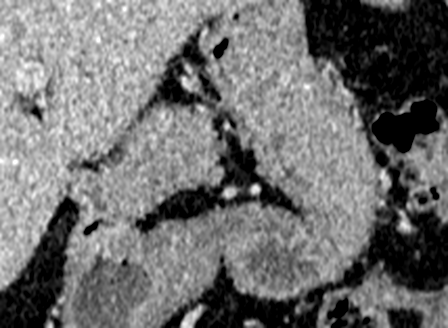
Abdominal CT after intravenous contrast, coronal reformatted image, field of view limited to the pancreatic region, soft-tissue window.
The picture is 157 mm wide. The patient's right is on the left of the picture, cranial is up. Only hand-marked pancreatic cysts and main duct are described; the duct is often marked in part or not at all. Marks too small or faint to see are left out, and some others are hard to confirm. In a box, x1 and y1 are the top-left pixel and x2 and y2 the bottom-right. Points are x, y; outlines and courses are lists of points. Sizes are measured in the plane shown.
On this image: No pancreatic cyst is seen on this plane. The main duct is cut in two separate segments on this plane, about 2 mm in diameter. The first duct segment runs through 137,165 150,157. Second duct segment: (202, 151).
Impression: Main pancreatic duct up to about 2 mm in this view.